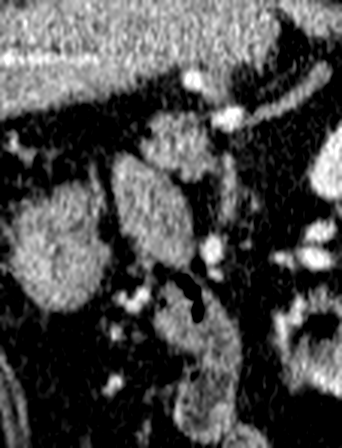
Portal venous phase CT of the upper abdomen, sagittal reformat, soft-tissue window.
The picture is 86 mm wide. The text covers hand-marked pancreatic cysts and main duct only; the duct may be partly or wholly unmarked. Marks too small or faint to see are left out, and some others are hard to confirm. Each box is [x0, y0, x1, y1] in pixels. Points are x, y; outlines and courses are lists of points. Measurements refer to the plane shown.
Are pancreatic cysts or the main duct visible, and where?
This plane does not pass through a cyst. The main pancreatic duct is cut across, about 3 mm in caliber. Main duct: (172, 140).